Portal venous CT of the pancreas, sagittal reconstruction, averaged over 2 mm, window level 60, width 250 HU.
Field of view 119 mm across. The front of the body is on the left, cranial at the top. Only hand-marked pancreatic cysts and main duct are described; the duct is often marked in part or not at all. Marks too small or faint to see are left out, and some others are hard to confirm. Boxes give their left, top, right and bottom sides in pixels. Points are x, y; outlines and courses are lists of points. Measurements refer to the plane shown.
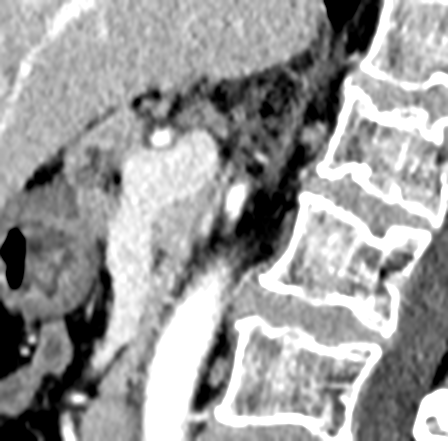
This plane does not pass through a cyst. The main duct crosses this plane, about 3 mm wide. Main duct: (92, 153).